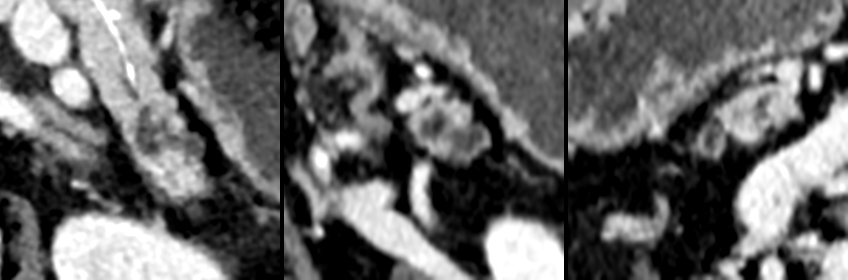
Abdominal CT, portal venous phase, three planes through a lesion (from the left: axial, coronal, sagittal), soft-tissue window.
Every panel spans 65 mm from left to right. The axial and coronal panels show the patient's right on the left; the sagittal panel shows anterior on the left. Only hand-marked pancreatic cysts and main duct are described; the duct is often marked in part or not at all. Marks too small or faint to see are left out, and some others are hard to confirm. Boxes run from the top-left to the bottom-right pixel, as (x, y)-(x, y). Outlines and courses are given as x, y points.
- Lesion: The three planes cross in a pancreatic cyst. Here it spans about 9 mm from side to side, 6 mm from front to back and 10 mm from top to bottom.
- Main duct: The main pancreatic duct is visible on the axial, coronal and sagittal panels, 3 to 5 mm in caliber.
- Position: Cyst on the axial panel: (171, 135)-(201, 154). The edge of the cyst on the coronal panel runs through (475, 120) (479, 120) (485, 125) (483, 135) (468, 153) (457, 159) (451, 159) (449, 152) (455, 131). Cyst on the sagittal panel: (700, 120)-(723, 150).
- Impression: 10 mm cyst in the pancreas.